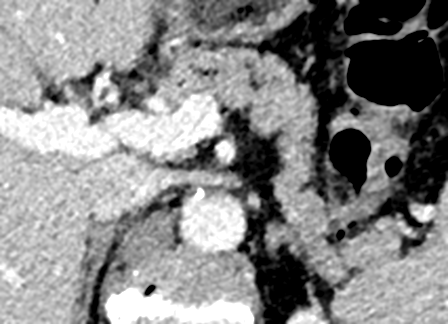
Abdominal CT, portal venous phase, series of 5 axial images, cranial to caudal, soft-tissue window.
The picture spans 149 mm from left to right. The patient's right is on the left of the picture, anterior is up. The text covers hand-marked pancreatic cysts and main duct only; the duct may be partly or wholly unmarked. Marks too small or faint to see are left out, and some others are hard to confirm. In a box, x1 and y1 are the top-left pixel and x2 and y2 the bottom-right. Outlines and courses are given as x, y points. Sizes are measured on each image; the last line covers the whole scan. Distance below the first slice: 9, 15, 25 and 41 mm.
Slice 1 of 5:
A cyst is seen in the pancreas; it measures about 6 by 3 mm here. Position of the cyst: x1=197 y1=69 x2=215 y2=76.
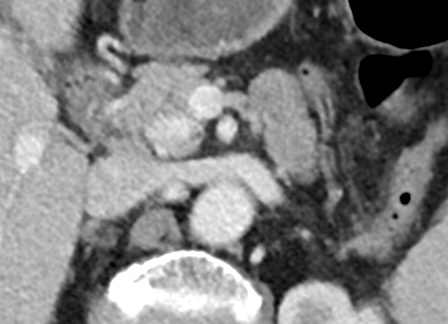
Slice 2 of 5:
No pancreatic cyst is seen on this slice. The main duct crosses this plane, about 3 mm wide. Main duct: (169, 96).
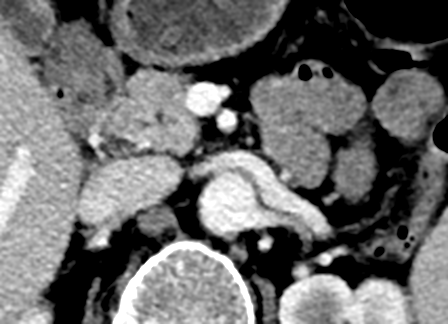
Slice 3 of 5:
This slice does not pass through a cyst. The main pancreatic duct is cut across, about 3 mm in diameter. Position of the main duct: (159, 115).
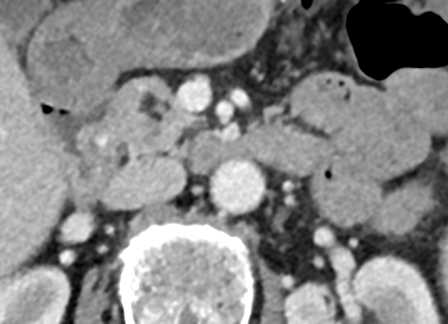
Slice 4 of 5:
A single pancreatic lesion appears as two separate cystic areas that join on other planes. From left to right on the picture: The first measures about 10 by 7 mm. The second is about 3 mm. The main pancreatic duct is cut across, about 2 mm wide. First part: x1=139 y1=93 x2=160 y2=120. Second part: (166, 105). Main duct at (156, 132).
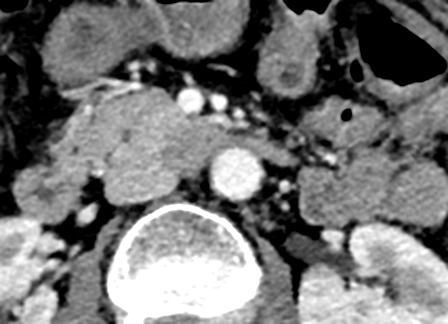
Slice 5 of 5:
No pancreatic cyst is seen on this slice. The main pancreatic duct is cut across, about 4 mm in caliber. Position of the main duct: (126, 134).
Conclusion: Two cystic lesions of the pancreas, the largest 11 mm. Main pancreatic duct up to about 4 mm.